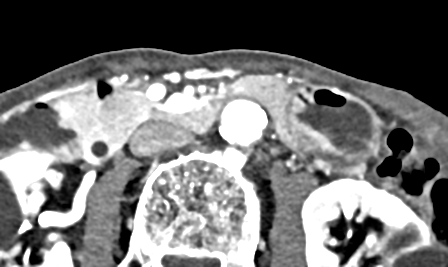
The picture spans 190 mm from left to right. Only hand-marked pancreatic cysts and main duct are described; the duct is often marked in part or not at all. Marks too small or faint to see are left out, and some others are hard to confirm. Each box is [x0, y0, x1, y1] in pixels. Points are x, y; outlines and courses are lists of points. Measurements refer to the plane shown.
CT of the pancreas, axial slice, 3 mm slab, field of view limited to the pancreatic region, window level 70, width 220 HU.
{"cysts": "This slice does not pass through a cyst.", "main duct": "The main pancreatic duct is cut across, about 6 mm in caliber.", "position": "Main duct: (100, 148).", "impression": "Main pancreatic duct up to about 6 mm in this view."}